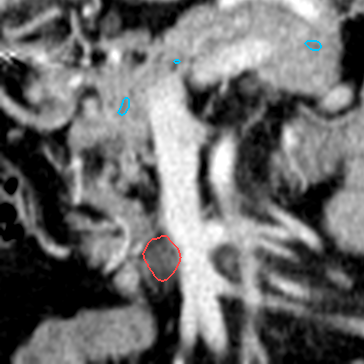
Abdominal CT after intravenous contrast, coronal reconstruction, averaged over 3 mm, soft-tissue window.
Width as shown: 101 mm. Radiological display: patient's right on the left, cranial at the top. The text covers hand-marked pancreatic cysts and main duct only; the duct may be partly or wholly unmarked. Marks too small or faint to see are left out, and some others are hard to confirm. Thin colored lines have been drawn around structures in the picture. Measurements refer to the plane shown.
Findings: The red outline marks a pancreatic cyst. The blue outline marks the main pancreatic duct. A cystic lesion is seen in the pancreas; it measures about 12 by 10 mm here. Its attenuation is about 10 HU. The main duct is cut in two separate segments on this plane, about 2 mm wide.
Summary: Pancreatic cystic lesion. Main pancreatic duct up to about 2 mm in this view.